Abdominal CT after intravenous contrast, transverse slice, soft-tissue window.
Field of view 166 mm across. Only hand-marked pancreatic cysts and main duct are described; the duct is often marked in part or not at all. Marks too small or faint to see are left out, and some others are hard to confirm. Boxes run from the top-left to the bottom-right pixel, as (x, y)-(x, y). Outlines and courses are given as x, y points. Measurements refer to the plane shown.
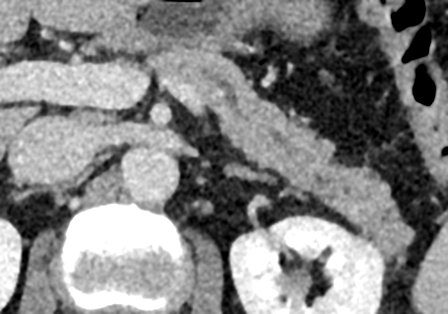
On this image: A cystic lesion is seen in the pancreas; it measures about 3 mm here. The main pancreatic duct meets this plane in five places, about 3 mm in caliber. Cyst: (347, 190). Course of the first duct segment: (223, 83) (233, 103). Second duct segment: (238, 112). Third duct segment: (277, 136). Fourth duct segment: (289, 152). Fifth duct segment: (319, 179).
Impression: Pancreatic cystic lesion. Main duct up to about 3 mm wide where seen.